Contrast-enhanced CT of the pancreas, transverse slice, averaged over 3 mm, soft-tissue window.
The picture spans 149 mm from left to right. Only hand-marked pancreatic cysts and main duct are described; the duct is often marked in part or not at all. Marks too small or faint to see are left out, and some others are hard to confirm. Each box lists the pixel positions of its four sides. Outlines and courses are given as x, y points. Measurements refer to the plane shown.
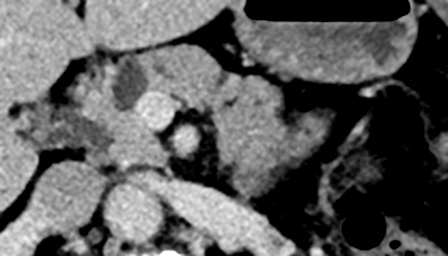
Pancreatic cyst, about 19 x 12 mm in this plane. It measures about 10 HU, against about 90 HU in the tissue around it. The main duct crosses this plane, about 3 mm in caliber. Cyst at left=112, top=57, right=147, bottom=111. Position of the main duct: (158, 68).